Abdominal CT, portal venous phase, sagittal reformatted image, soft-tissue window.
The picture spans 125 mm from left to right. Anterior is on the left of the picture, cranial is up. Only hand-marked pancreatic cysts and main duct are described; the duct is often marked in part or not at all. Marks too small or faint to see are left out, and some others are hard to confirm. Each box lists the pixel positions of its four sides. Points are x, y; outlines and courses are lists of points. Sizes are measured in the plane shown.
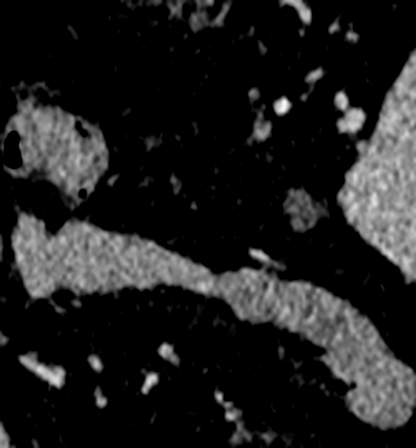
On this image: This plane shows a cystic lesion in the pancreas, about 10 by 8 mm. Position of the cyst: left=287, top=194, right=318, bottom=222.
Conclusion: Pancreatic cystic lesion.